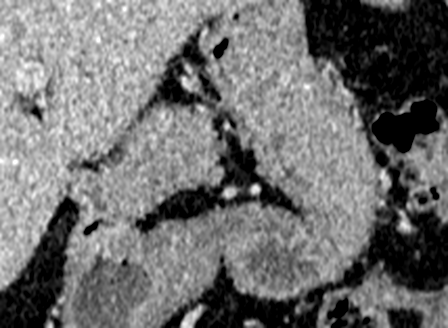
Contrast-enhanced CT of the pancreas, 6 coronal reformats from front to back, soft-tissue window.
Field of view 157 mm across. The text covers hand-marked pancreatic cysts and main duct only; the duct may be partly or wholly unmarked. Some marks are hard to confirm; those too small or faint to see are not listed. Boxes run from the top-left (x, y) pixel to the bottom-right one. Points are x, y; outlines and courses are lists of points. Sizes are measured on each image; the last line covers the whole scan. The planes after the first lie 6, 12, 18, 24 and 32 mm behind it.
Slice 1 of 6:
No pancreatic cyst is seen on this plane. The main pancreatic duct meets this plane in two places, about 2 mm in caliber. Course of the first duct segment: 137,165 150,157. Position of the second duct segment: (202, 151).
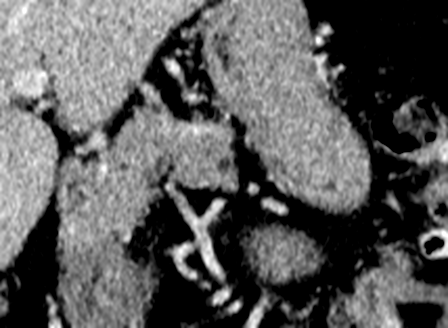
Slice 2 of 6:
A cystic lesion is seen in the pancreas; it measures about 6 x 5 mm here. The main duct crosses this plane, about 2 mm in caliber. Cyst at (216, 157) to (228, 174). Main duct at (124, 167).
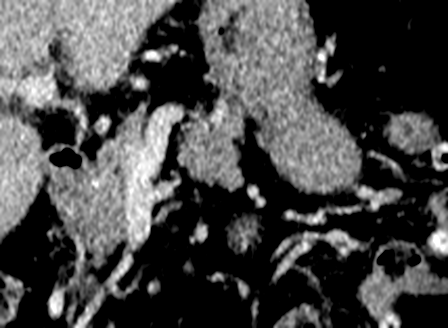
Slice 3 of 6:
This plane does not pass through a cyst. The main pancreatic duct meets this plane in two places, about 3 mm in diameter. First duct segment at (117, 171). Second duct segment: (220, 151).
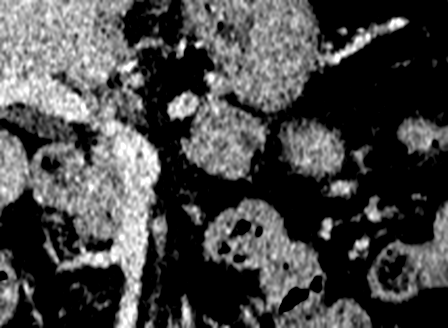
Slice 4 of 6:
There is a pancreatic cystic lesion, measuring about 4 mm on this plane. The main pancreatic duct is cut across, about 3 mm in caliber. Cyst: (108, 214). Position of the main duct: (113, 177).
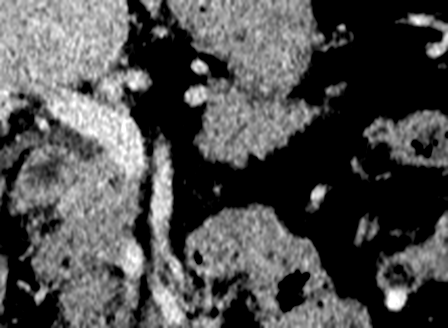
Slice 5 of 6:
No pancreatic cyst is seen on this plane. The main pancreatic duct meets this plane in two places, 2 to 4 mm in caliber. Position of the first duct segment: (113, 183). Position of the second duct segment: (236, 134).
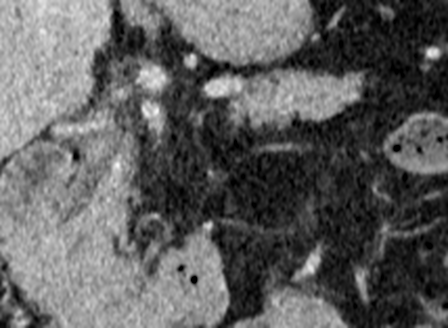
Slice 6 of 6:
No pancreatic cyst is seen on this plane. The main duct crosses this plane, about 2 mm in diameter. Main duct: (80, 237).
Summary: Two cystic lesions of the pancreas, the largest 7 mm. The main duct measures up to about 4 mm.